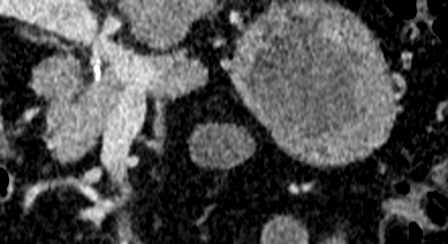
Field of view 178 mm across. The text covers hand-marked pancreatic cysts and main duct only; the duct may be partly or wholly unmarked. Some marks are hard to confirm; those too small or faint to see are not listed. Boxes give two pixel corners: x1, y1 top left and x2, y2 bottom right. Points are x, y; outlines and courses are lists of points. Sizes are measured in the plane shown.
Contrast-enhanced CT of the pancreas, coronal reformatted image, soft-tissue window.
Findings: No pancreatic cyst is seen on this plane. The main duct crosses this plane, about 2 mm wide. Main duct at (176, 65).
Summary: Main duct up to about 2 mm wide where seen.